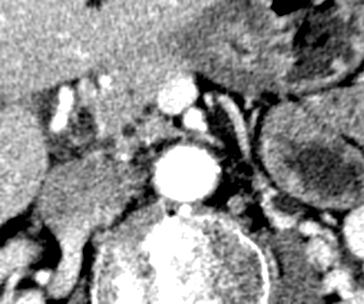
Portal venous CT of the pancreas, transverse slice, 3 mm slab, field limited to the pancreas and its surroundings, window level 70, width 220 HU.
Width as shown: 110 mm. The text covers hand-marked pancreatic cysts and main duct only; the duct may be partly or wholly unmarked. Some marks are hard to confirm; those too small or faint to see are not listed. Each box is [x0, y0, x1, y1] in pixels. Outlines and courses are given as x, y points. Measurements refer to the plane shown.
This slice shows a cyst in the pancreas, about 3 mm. The main pancreatic duct is cut across, about 4 mm in caliber. Cyst: (148, 110). Main duct: (128, 130).